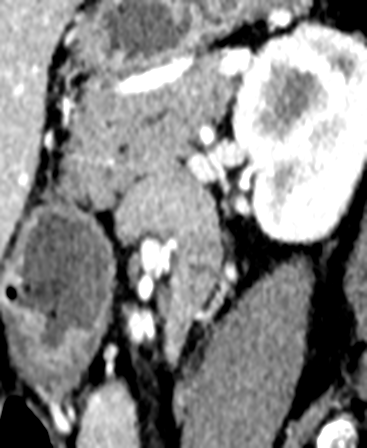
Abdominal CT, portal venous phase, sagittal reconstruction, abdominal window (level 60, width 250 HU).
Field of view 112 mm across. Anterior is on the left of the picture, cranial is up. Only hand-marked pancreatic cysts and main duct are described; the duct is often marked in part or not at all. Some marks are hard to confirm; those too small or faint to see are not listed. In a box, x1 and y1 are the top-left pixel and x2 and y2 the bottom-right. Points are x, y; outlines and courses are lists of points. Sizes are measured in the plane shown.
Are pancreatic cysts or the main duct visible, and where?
There is a pancreatic cystic lesion, measuring about 4 mm on this plane. A 10 mm stretch of the main pancreatic duct lies in the plane, about 2 mm in caliber. Cyst at (123, 148). The main duct runs through 146,124 162,113.